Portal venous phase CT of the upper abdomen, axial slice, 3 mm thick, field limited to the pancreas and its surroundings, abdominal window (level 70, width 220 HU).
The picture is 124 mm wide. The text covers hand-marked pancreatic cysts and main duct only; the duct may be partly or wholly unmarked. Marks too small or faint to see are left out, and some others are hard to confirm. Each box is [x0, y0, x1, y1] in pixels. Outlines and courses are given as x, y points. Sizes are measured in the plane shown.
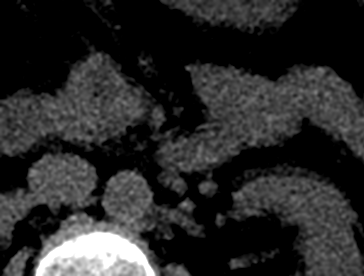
On this image: A cyst is seen in the pancreas; it measures about 12 by 10 mm here. Cyst at [87, 67, 116, 97].
Impression: Cyst in the pancreas.